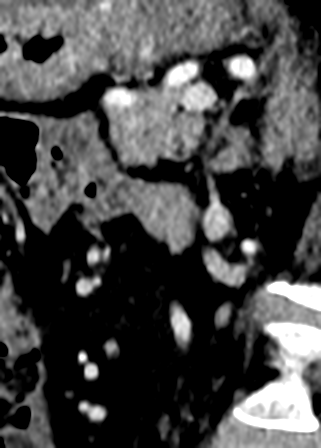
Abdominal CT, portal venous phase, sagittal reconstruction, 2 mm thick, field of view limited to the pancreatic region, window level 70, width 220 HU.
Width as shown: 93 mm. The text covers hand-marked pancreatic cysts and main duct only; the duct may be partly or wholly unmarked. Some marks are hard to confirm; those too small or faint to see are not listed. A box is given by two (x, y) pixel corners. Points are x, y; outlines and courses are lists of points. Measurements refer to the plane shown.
- Cysts: No pancreatic cyst is seen on this plane.
- Main duct: The main duct crosses this plane, about 3 mm in diameter.
- Position: Position of the main duct: (146, 133).
- Impression: Main duct up to about 3 mm wide where seen.